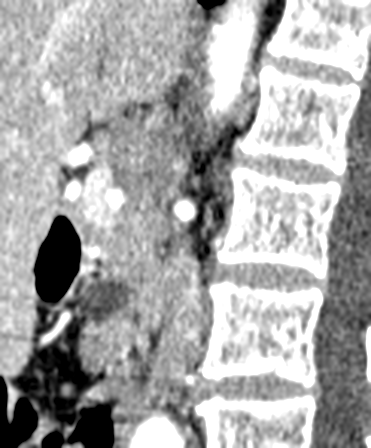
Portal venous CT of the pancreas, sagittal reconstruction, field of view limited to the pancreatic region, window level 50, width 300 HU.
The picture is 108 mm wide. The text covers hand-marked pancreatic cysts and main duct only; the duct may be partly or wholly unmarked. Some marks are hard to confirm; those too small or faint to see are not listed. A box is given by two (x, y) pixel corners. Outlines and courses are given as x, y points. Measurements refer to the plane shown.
This plane shows a cystic lesion in the pancreas, about 1.6 x 1.2 cm. Its attenuation is about 10 HU. Position of the cyst: (75, 280)-(129, 322).